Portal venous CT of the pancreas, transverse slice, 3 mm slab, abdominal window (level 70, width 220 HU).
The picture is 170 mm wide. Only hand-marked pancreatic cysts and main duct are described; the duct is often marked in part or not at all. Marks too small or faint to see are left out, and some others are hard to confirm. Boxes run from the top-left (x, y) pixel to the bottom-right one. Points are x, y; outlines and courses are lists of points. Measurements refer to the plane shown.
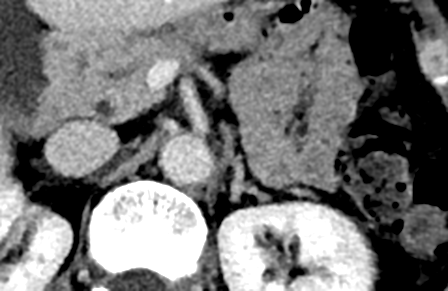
{"cysts": "No pancreatic cyst is seen on this slice.", "main duct": "The main duct can be followed for about 12 mm on this slice, about 4 mm in diameter.", "position": "The main duct runs through 109,75 130,70.", "impression": "Main duct up to about 4 mm wide where seen."}